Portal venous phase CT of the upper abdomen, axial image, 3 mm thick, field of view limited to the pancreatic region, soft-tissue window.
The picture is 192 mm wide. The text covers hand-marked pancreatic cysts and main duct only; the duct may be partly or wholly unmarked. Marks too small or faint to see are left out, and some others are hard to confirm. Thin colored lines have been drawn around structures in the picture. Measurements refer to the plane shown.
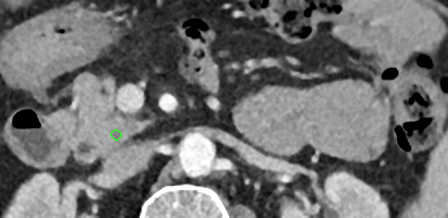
The green outline marks the main pancreatic duct. The main duct crosses this plane, about 3 mm in caliber.